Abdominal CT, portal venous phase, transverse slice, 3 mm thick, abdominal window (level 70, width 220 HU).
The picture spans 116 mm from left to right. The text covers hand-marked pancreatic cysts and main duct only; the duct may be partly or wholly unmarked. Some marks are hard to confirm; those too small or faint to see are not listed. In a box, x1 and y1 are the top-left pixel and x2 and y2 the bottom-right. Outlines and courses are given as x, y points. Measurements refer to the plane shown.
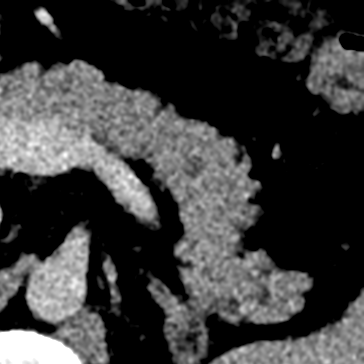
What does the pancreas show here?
A cystic lesion is seen in the pancreas; it measures about 7 x 5 mm here. Position of the cyst: x1=186 y1=157 x2=203 y2=176.